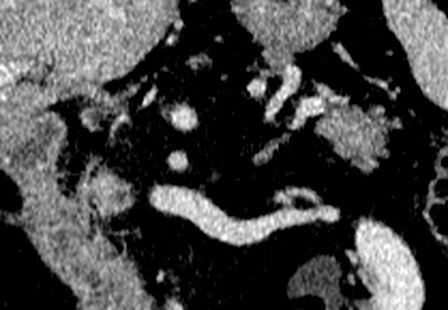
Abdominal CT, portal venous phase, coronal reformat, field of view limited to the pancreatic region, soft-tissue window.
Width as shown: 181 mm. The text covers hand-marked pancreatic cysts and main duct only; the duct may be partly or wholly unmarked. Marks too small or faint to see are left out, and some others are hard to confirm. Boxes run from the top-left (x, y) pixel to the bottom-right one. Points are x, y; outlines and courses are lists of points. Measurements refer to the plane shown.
There is a pancreatic cystic lesion, measuring about 5 mm on this plane. Cyst at (115, 190) to (126, 200).